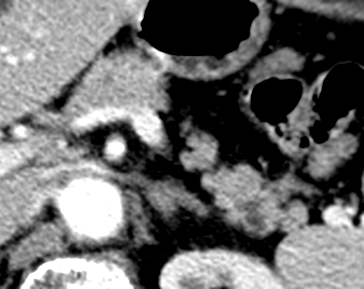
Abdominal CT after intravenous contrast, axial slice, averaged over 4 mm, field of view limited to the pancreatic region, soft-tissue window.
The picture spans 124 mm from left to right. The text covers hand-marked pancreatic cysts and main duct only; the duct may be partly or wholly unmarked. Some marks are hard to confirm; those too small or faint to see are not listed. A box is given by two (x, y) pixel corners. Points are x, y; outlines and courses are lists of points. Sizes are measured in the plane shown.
There is a pancreatic cyst, measuring about 11 x 6 mm on this slice. The edge of the cyst runs through (250, 199) (256, 200) (259, 203) (258, 211) (263, 216) (262, 227) (260, 229) (257, 229) (247, 221) (246, 213) (238, 206).